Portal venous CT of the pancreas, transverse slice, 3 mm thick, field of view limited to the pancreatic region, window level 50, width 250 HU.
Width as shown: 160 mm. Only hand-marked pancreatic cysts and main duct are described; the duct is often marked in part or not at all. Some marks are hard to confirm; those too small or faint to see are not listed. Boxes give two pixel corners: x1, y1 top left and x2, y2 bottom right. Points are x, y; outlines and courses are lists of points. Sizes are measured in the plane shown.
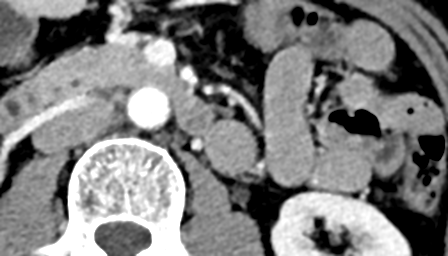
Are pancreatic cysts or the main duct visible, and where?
This slice does not pass through a cyst. The main duct crosses this plane, about 3 mm wide. Position of the main duct: (75, 83).